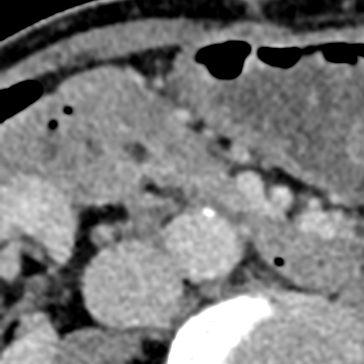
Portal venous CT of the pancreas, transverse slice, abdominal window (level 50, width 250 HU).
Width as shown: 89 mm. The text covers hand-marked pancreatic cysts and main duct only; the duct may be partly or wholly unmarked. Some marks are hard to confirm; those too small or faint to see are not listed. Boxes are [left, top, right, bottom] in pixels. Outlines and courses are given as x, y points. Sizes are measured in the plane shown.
Description: Pancreatic cyst, about 5 mm in this plane. Cyst at [130, 144, 147, 161].
Summary: Pancreatic cyst.